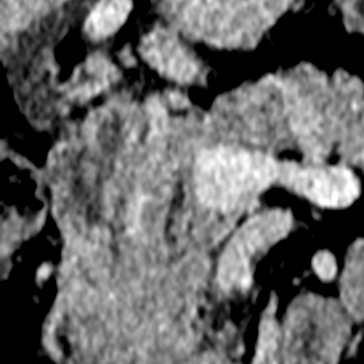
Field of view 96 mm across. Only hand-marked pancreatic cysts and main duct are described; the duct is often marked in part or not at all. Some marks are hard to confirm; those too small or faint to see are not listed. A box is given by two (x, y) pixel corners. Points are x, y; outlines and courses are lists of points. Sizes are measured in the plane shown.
CT of the pancreas, coronal reformatted image, field of view limited to the pancreatic region, soft-tissue window.
Two pancreatic cystic lesions are seen on this plane. They are listed from left to right on the picture. The first is about 7 x 3 mm. The second is about 3 mm. The distance from the second to the main pancreatic duct is about 4 mm. The main duct is cut in two separate segments on this plane, about 3 mm wide. Position of the first cyst: (108, 237)-(119, 263). Second cyst at (190, 226). Course of the first duct segment: (174, 207) (180, 187). Second duct segment at (359, 118).